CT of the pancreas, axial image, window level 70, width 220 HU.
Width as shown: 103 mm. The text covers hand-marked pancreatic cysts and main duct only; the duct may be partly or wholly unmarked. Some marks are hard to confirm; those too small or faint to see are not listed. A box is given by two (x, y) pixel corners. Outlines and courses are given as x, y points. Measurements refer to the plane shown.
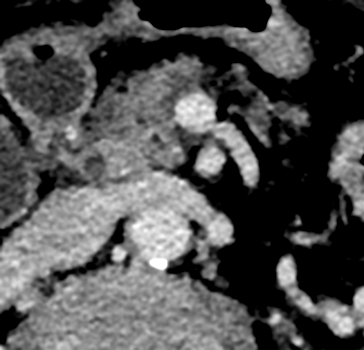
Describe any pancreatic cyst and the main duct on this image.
There is a pancreatic cyst, measuring about 5 mm on this slice. It lies about 4 mm from the main duct. The main pancreatic duct is cut across, about 2 mm in diameter. Cyst: (155, 138). Main duct at (141, 121).